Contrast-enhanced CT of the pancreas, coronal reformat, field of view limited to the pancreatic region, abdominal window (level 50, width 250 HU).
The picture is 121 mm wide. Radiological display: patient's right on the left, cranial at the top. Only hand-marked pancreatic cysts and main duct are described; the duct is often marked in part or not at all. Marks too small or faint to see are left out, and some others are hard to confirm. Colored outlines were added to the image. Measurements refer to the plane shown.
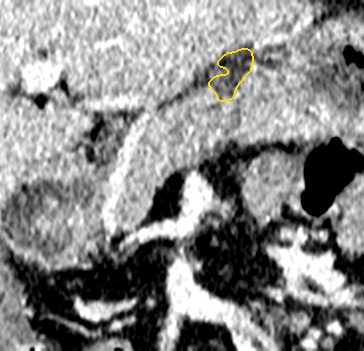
- Outlines: The yellow outline marks a pancreatic cyst.
- Cysts: This plane shows a cyst in the pancreas, about 19 by 10 mm.
- Measurements: Its attenuation is about 5 HU.
- Impression: Pancreatic cyst, up to 19 mm.